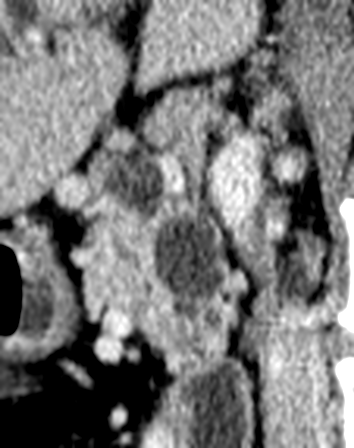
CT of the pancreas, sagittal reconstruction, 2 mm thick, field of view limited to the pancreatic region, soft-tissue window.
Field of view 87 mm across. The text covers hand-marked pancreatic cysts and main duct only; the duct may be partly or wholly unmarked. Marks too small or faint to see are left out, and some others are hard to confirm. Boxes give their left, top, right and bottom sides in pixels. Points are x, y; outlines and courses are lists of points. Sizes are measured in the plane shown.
Findings: There is a pancreatic cystic lesion, measuring about 24 by 16 mm on this plane. Its attenuation is about 10 HU. Cyst at left=155, top=218, right=222, bottom=314.
Impression: Cystic lesion in the pancreas.